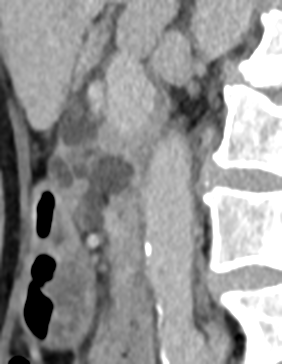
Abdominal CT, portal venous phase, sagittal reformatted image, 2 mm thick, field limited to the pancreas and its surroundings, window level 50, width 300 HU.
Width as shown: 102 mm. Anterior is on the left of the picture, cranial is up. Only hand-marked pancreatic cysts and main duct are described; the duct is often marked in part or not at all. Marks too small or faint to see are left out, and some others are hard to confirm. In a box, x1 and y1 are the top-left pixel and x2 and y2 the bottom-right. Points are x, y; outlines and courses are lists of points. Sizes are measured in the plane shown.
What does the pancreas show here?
One pancreatic cyst appears as two separate parts on this plane. From left to right on the picture: The first measures about 18 by 15 mm. The second is about 31 by 20 mm. The first and second lie within 3 mm of each other; together they span about 35 x 31 mm. The edge of the first part runs through 85,114 88,114 87,117 90,120 97,122 97,131 89,144 89,146 96,153 89,157 69,158 68,154 71,151 79,153 83,150 83,147 76,146 69,148 59,138 59,127 65,123 80,120 85,117. The edge of the second part runs through 102,154 122,158 133,168 133,172 128,188 111,193 101,208 92,209 83,199 83,194 89,187 89,178 86,175 77,177 69,185 64,185 49,169 49,165 52,160 58,159 69,170 73,165 81,163 88,172.